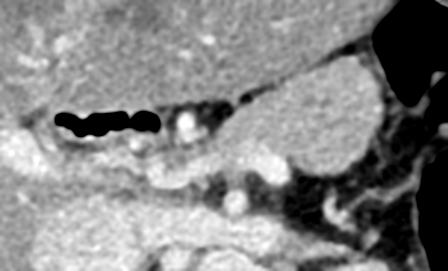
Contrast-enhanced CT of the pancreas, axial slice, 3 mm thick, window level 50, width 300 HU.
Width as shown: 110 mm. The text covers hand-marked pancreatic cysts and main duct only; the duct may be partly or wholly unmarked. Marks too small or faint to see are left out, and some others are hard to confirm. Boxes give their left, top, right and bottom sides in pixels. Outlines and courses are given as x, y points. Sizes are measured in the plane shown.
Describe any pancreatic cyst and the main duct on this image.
No pancreatic cyst is seen on this slice. A 7 mm stretch of the main pancreatic duct lies in the plane, about 2 mm in caliber. The main duct runs through (309, 101) (323, 102).